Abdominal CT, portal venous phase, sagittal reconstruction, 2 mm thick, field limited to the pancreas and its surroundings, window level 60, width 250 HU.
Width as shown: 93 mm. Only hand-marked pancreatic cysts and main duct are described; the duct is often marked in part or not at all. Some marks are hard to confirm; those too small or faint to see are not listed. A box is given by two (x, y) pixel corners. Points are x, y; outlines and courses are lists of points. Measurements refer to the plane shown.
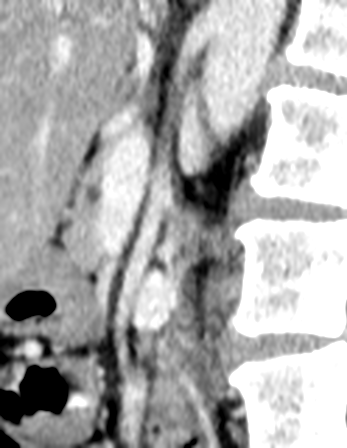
- Cysts: No pancreatic cyst is seen on this plane.
- Main duct: The main duct crosses this plane, about 5 mm in caliber.
- Position: Position of the main duct: (93, 193).
- Impression: Main pancreatic duct up to about 5 mm in this view.